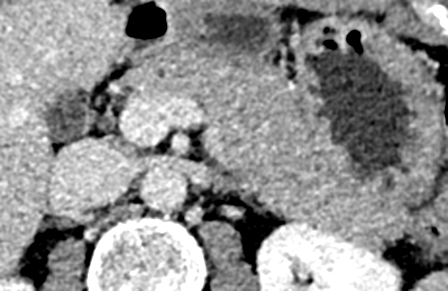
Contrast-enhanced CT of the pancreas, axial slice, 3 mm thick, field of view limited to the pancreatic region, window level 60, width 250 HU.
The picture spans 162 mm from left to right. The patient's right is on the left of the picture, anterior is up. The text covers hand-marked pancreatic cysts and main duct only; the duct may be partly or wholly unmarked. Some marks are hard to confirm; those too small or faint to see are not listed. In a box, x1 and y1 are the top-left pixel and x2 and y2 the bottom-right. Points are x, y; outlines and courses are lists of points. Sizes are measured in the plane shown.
This slice does not pass through a cyst. The main pancreatic duct is cut across, about 2 mm in diameter. Main duct: (161, 72).